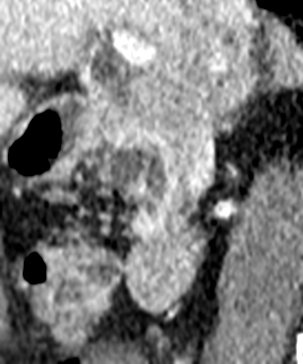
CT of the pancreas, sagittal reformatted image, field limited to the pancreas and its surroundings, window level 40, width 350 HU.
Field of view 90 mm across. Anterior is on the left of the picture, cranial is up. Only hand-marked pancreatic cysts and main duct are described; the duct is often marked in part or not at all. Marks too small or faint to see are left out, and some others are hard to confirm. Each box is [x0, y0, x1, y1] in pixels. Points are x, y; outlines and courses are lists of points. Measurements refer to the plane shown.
A cyst is seen in the pancreas; it measures about 20 x 10 mm here. It measures about 15 HU. The edge of the cyst runs through 104,140 107,140 116,149 136,149 145,152 149,156 136,179 128,182 113,181 110,176 110,164 107,159 96,164 82,155 82,151 86,148 96,147.